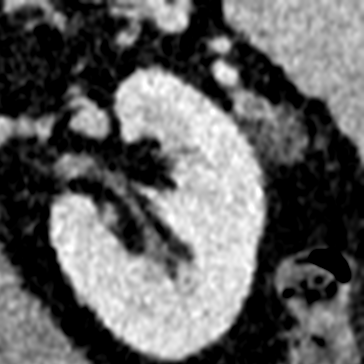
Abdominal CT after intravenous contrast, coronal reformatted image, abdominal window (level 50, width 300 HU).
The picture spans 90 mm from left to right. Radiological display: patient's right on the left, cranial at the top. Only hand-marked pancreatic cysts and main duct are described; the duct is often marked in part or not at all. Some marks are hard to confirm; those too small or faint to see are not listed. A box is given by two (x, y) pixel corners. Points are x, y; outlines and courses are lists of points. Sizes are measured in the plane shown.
Description: There is a pancreatic cyst, measuring about 15 x 12 mm on this plane. Position of the cyst: (255, 107)-(302, 164).
Summary: Pancreatic cyst.